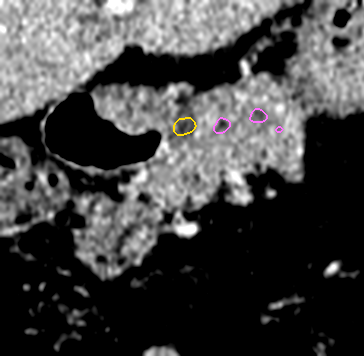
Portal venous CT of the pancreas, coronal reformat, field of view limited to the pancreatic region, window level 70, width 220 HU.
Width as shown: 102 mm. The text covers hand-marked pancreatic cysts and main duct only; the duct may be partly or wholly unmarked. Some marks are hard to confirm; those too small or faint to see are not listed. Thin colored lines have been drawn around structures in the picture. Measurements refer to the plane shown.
Description: The yellow outline marks a pancreatic cyst. The structure outlined in pink is the main pancreatic duct. Pancreatic cyst, about 6 by 4 mm in this plane. The main duct is cut in two separate segments on this plane, about 3 mm wide.
IMPRESSION: Pancreatic cyst. Main duct up to about 3 mm wide where seen.